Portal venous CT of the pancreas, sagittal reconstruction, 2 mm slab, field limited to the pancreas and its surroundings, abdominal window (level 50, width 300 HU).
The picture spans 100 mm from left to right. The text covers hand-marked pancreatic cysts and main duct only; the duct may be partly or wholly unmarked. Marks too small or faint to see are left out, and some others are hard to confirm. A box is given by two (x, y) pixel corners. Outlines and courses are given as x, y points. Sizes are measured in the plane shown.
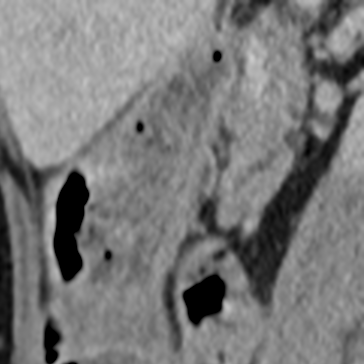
A cystic lesion is seen in the pancreas; it measures about 10 x 5 mm here. It is cut off by the edge of the picture. The main pancreatic duct is cut across, about 4 mm in diameter. Cyst at (270, 0)-(300, 20). Main duct at (262, 165).